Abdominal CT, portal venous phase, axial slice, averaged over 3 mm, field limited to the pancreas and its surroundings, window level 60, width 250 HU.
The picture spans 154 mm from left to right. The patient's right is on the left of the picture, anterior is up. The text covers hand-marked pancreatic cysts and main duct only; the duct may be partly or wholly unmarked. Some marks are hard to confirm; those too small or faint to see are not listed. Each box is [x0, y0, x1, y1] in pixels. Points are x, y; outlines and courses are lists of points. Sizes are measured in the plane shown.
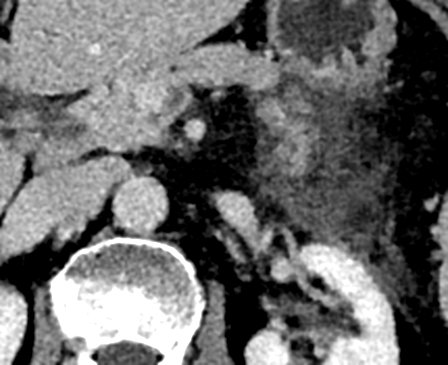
The main duct crosses this plane, about 3 mm in diameter. Main duct at (172, 69).